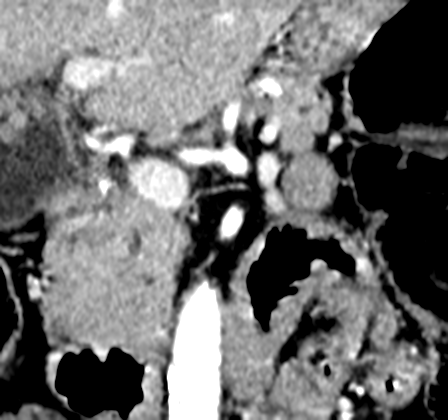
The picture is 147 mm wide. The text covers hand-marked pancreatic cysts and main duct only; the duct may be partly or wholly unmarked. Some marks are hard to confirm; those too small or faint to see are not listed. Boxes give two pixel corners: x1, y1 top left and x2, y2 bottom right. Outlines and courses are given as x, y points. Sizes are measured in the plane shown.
Contrast-enhanced CT of the pancreas, coronal reformat, 2 mm thick, field limited to the pancreas and its surroundings, abdominal window (level 70, width 220 HU).
{"cysts": "This plane shows a cyst in the pancreas, about 5 mm.", "main duct": "The main pancreatic duct meets this plane in two places, about 3 mm wide.", "position": "Cyst: (148, 280). First duct segment: (136, 243). Second duct segment at (302, 109).", "impression": "Cyst in the pancreas. Main pancreatic duct up to about 3 mm in this view."}